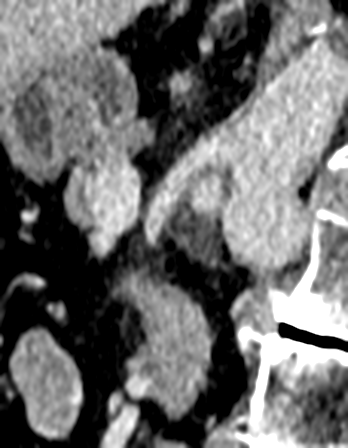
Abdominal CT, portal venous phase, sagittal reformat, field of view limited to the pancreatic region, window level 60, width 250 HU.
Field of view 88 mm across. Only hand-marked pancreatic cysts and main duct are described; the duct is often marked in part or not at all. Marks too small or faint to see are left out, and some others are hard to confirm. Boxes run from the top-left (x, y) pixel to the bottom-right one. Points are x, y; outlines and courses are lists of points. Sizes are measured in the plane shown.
This plane does not pass through a cyst. The main duct crosses this plane, about 2 mm in caliber. Main duct: (90, 168).